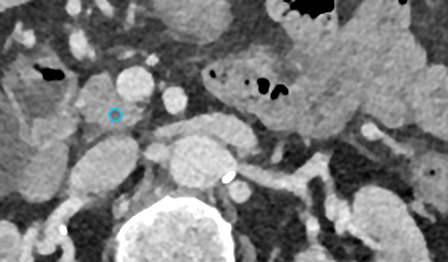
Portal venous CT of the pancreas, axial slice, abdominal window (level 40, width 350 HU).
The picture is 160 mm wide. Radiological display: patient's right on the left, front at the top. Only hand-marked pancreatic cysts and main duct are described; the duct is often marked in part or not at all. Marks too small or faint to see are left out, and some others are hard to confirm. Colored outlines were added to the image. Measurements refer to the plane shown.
The structure outlined in blue is the main pancreatic duct. No pancreatic cyst is seen on this slice. The main duct crosses this plane, about 3 mm wide.